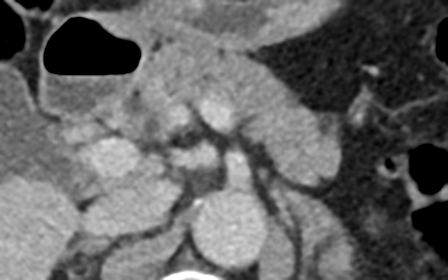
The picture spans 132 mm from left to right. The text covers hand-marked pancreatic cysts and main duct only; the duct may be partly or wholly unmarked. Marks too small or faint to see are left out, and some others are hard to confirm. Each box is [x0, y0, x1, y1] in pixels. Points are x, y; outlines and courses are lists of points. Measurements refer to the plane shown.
Contrast-enhanced CT of the pancreas, axial slice, 3 mm thick, abdominal window (level 40, width 350 HU).
- Cysts: One pancreatic cystic lesion appears as two separate parts on this slice. They are listed from left to right on the picture. The first is about 7 x 6 mm. The second measures about 4 mm.
- Position: First part: [123, 98, 144, 116]. Second part at (151, 126).
- Impression: Pancreatic cystic lesion.